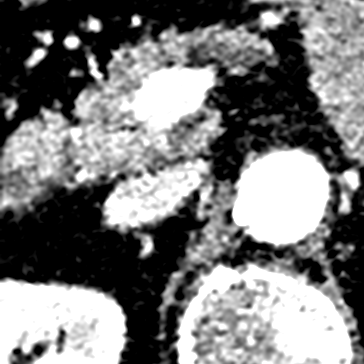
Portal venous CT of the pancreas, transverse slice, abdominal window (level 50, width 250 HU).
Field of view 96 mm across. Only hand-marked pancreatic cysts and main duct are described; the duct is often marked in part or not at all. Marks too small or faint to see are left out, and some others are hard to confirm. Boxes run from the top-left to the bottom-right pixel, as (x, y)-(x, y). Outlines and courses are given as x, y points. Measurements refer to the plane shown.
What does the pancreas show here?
This slice shows a cystic lesion in the pancreas, about 12 by 5 mm. The edge of the cyst runs through (198, 112) (203, 113) (205, 119) (195, 132) (184, 138) (178, 149) (174, 149) (166, 137) (167, 133) (183, 118).